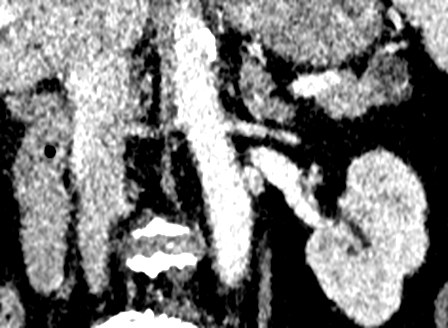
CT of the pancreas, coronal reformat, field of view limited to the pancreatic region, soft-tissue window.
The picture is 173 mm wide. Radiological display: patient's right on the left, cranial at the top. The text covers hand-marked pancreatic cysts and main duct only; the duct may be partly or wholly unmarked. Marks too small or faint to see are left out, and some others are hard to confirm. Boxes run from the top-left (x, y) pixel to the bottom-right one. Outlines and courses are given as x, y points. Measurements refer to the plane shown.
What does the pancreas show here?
This plane shows a cystic lesion in the pancreas, about 1.7 x 1.4 cm. Its attenuation is about 15 HU. The edge of the cyst runs through 379,52 388,54 397,61 401,62 403,68 407,73 407,76 404,79 398,79 390,83 387,94 385,94 381,90 376,89 381,84 371,77 368,73 369,70 376,64 375,57 376,54.